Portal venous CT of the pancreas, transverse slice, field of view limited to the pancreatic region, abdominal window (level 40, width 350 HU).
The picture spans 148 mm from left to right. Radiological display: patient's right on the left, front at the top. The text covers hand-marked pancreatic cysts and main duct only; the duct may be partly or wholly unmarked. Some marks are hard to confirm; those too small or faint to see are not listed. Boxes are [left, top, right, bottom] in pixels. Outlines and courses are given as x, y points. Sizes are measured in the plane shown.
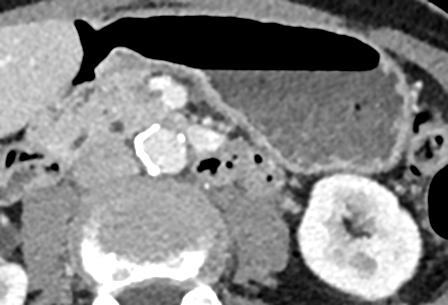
This slice does not pass through a cyst. The main duct crosses this plane, about 4 mm wide. Main duct: (117, 127).